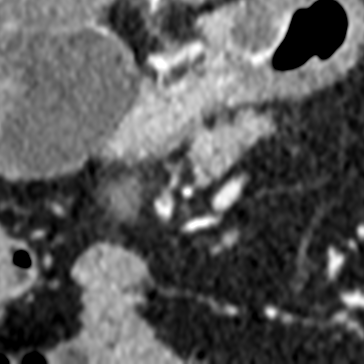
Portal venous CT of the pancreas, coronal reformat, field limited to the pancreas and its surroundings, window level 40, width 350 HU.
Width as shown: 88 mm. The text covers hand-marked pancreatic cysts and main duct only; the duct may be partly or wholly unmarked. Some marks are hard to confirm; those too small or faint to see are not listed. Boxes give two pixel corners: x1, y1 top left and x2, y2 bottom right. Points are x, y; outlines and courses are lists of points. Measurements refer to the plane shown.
A cyst is seen in the pancreas; it measures about 10 x 7 mm here. It measures about 40 HU. Position of the cyst: x1=107 y1=192 x2=140 y2=222.